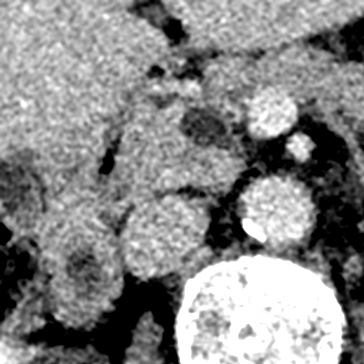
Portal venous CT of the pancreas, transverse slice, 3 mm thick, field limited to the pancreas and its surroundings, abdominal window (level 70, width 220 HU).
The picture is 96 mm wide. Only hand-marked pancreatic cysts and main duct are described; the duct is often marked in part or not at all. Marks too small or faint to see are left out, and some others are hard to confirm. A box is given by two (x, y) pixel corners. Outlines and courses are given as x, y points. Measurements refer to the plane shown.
FINDINGS: A cyst is seen in the pancreas; it measures about 16 by 12 mm here. It measures about 10 HU. Cyst at (177, 105)-(232, 148).
Conclusion: Pancreatic cyst, up to 16 mm.